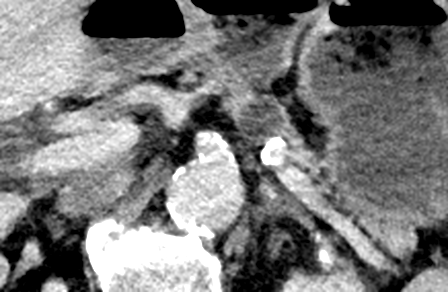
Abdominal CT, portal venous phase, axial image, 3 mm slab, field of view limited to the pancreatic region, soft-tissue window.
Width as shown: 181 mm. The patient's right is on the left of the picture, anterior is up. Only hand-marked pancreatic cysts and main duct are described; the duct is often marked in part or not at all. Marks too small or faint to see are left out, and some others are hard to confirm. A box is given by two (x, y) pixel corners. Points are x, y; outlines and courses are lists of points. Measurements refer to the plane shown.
FINDINGS: A cyst is seen in the pancreas; it measures about 1.9 x 1.7 cm here. It measures about 20 HU. Outline of the cyst: (259, 99) (266, 99) (272, 101) (276, 105) (283, 120) (273, 134) (263, 138) (256, 143) (251, 143) (243, 136) (238, 126) (240, 118) (240, 108) (249, 102) (256, 101).
IMPRESSION: 19 mm cyst in the pancreas.